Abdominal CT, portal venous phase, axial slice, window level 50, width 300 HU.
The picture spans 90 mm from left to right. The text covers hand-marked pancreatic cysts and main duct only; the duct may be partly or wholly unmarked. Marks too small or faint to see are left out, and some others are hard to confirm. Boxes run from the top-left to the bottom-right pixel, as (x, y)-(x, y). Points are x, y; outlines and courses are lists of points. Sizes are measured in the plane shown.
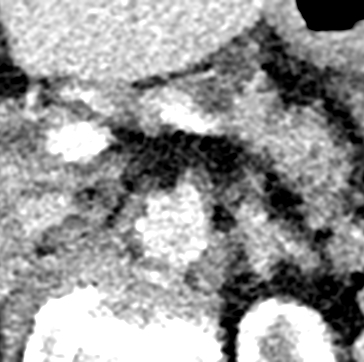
{"cysts": "Two pancreatic cystic lesions are seen on this slice. They are listed from left to right on the picture. The first measures about 1.7 x 1.0 cm. The second measures about 3 mm.", "measurements": "The attenuation of the first is about 30 HU; the surrounding tissue measures about 90 HU.", "position": "First cyst: (192, 58)-(252, 115). Second cyst at (275, 106).", "impression": "Two pancreatic cysts in this view."}